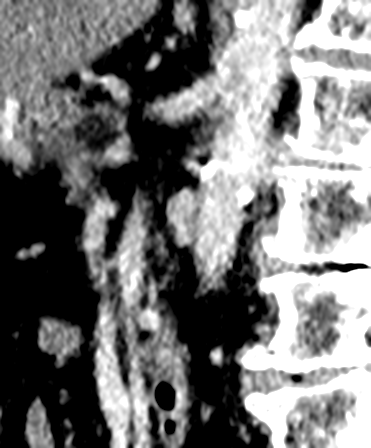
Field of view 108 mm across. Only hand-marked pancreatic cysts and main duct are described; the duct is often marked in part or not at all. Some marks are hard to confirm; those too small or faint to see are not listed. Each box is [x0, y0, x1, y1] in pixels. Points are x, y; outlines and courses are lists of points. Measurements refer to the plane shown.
Portal venous CT of the pancreas, sagittal reformatted image, 2 mm thick, soft-tissue window.
On this image: Pancreatic cystic lesion, about 14 x 12 mm in this plane. It measures about -15 HU, against about 45 HU in the tissue around it. Outline of the cyst: 93,111 114,125 118,131 118,136 114,140 102,151 95,153 90,152 83,142 77,140 73,132 73,128.
Impression: Pancreatic cystic lesion, up to 14 mm.